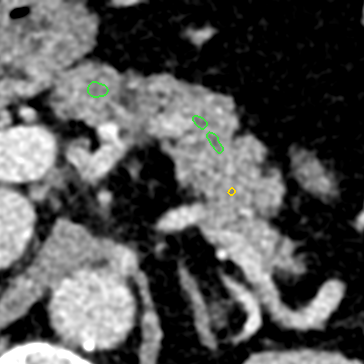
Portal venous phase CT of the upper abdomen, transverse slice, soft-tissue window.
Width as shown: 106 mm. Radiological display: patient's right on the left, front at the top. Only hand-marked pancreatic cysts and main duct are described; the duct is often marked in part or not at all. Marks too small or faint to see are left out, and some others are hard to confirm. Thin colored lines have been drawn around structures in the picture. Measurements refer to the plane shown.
FINDINGS: The structure outlined in yellow is a cystic lesion of the pancreas. The structure outlined in green is the main pancreatic duct. The main pancreatic duct meets this plane in three places, about 3 mm wide.
Summary: Main duct up to about 3 mm wide where seen.